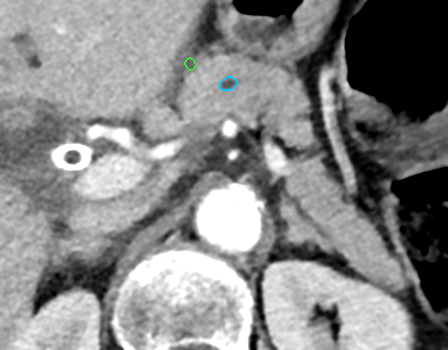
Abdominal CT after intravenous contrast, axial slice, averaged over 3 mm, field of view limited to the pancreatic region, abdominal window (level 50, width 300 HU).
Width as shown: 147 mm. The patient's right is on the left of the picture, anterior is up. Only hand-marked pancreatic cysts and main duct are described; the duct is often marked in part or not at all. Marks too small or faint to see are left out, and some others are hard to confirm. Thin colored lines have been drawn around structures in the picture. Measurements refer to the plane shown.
Description: The green outline marks a pancreatic cyst. The structure outlined in blue is the main pancreatic duct. Pancreatic cystic lesion, about 3 mm in this plane. The main duct crosses this plane, about 3 mm in diameter.
Summary: Pancreatic cystic lesion. Main duct up to about 3 mm wide where seen.